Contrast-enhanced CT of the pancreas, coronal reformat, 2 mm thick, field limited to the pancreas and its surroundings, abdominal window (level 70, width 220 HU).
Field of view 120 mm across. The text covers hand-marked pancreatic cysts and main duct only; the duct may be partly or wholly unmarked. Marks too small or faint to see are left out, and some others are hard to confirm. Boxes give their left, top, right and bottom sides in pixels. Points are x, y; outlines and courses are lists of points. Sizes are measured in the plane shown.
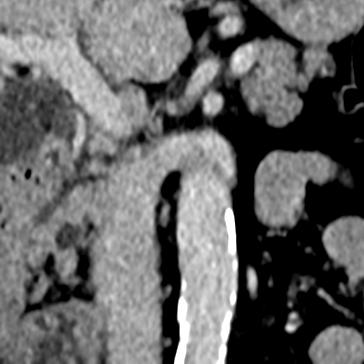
Findings: A cyst is seen in the pancreas; it measures about 9 by 6 mm here. Its attenuation is about 15 HU; the surrounding tissue measures about 70 HU. The edge of the cyst runs through (70, 226) (75, 227) (79, 231) (80, 236) (70, 245) (61, 244) (57, 240) (55, 234) (57, 231).
IMPRESSION: Cyst in the pancreas.